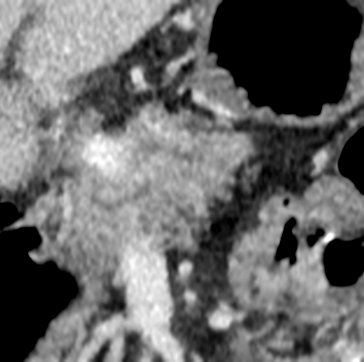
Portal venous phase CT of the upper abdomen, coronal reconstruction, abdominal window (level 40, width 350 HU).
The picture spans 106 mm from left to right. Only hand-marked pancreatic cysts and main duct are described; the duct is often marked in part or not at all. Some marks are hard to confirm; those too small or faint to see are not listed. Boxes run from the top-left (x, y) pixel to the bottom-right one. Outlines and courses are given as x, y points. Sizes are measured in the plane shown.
A cyst is seen in the pancreas; it measures about 6 mm here. Cyst: (183, 113) to (202, 134).